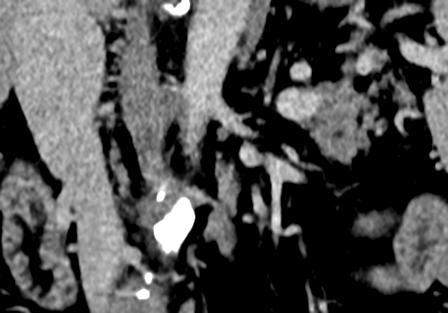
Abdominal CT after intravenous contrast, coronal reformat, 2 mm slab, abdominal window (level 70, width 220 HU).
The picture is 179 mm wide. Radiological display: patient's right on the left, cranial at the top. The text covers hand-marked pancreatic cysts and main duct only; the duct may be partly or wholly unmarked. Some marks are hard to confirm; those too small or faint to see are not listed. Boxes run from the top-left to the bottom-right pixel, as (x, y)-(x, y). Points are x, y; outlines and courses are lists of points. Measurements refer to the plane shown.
No pancreatic cyst is seen on this plane. The main duct crosses this plane, about 3 mm in caliber. Main duct: (338, 134).